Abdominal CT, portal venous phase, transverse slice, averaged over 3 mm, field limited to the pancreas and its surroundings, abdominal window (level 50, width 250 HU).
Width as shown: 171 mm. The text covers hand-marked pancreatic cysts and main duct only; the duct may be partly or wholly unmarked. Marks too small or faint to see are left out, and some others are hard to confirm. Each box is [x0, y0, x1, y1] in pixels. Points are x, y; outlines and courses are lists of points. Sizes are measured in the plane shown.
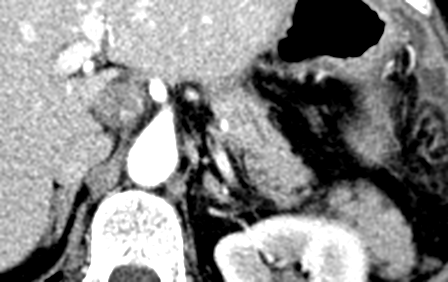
This slice does not pass through a cyst. An 11 mm stretch of the main pancreatic duct lies in the plane, about 2 mm in diameter. Course of the main duct: 254,122 263,140.